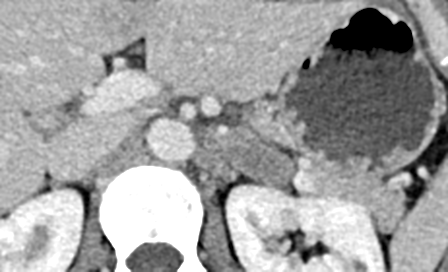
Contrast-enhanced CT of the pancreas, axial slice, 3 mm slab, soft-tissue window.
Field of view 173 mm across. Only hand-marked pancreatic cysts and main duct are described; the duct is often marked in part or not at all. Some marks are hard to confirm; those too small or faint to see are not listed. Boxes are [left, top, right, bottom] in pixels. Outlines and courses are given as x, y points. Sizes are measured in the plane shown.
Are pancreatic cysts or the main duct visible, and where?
This slice does not pass through a cyst. The main duct crosses this plane, about 14 mm in caliber. Main duct: (260, 161).